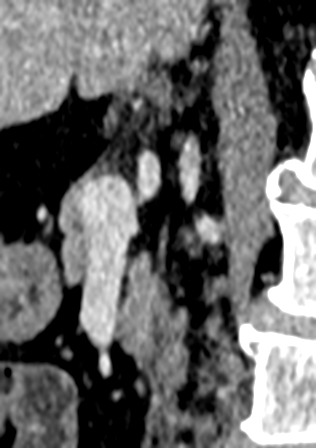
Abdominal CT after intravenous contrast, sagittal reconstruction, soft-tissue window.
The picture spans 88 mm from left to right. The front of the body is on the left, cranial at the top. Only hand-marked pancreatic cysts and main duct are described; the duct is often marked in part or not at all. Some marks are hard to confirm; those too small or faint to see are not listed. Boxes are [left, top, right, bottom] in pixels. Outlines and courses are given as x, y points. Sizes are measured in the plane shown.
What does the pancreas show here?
No pancreatic cyst is seen on this plane. The main duct crosses this plane, about 2 mm in caliber. Main duct: (76, 226).